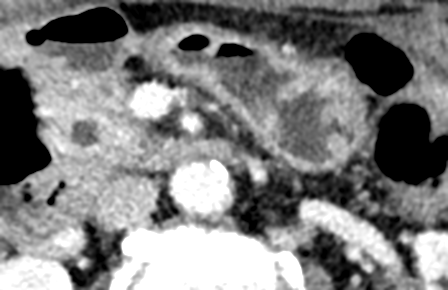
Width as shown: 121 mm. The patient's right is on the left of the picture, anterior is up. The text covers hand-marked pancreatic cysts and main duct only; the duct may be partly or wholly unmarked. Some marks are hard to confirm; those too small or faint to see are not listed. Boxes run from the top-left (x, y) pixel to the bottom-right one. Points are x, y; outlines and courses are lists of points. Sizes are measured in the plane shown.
Contrast-enhanced CT of the pancreas, axial slice, 3 mm slab, abdominal window (level 50, width 300 HU).
Description: There is a pancreatic cystic lesion, measuring about 9 x 8 mm on this slice. It measures about 25 HU, against about 135 HU in the tissue around it. Position of the cyst: (70, 120) to (98, 147).
Conclusion: Pancreatic cystic lesion.